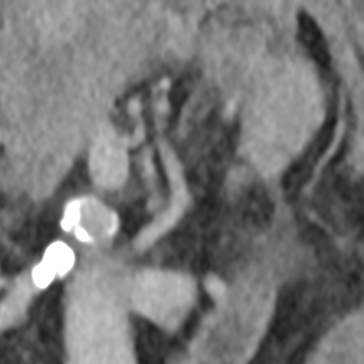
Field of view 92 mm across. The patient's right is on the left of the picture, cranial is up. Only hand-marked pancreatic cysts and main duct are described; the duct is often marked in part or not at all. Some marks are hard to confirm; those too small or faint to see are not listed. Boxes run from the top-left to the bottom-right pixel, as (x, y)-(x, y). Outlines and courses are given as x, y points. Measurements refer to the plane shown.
Portal venous phase CT of the upper abdomen, coronal reformatted image, averaged over 2 mm, abdominal window (level 40, width 350 HU).
{"cysts": "A cyst is seen in the pancreas; it measures about 4 mm here.", "position": "Cyst: (277, 46).", "impression": "Pancreatic cyst."}